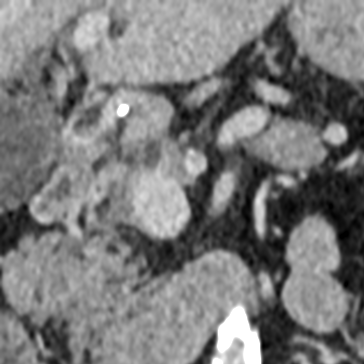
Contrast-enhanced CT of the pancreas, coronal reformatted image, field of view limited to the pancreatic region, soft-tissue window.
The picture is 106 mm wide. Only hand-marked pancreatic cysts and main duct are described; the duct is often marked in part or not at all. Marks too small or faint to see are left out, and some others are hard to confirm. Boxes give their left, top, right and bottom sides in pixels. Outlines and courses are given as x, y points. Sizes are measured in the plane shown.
- Cysts: A single pancreatic lesion appears as two separate cystic areas that join on other planes. They are listed from left to right on the picture. The first measures about 3 mm. The second measures about 11 by 6 mm.
- Position: First part at (114, 185). Second part: left=126, top=141, right=159, bottom=167.
- Impression: Cystic lesion in the pancreas.